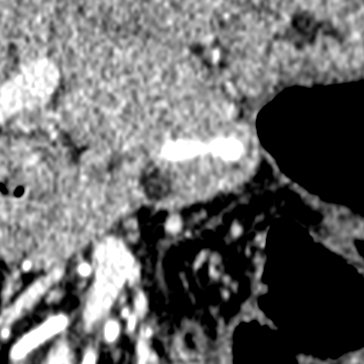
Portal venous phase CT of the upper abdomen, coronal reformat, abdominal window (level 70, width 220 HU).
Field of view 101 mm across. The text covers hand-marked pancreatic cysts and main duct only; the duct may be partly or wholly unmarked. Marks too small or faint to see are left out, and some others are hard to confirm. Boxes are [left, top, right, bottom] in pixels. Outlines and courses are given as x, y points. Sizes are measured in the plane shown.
- Cysts: There is a pancreatic cystic lesion, measuring about 10 mm on this plane.
- Measurements: It measures about 15 HU, against about 100 HU in the tissue around it.
- Main duct: The main duct is cut in three separate segments on this plane, about 3 mm wide.
- Position: Cyst at [139, 167, 172, 203]. Position of the first duct segment: (98, 175). Second duct segment at (114, 164). Position of the third duct segment: (236, 167).
- Impression: Cystic lesion in the pancreas. Main pancreatic duct up to about 3 mm in this view.